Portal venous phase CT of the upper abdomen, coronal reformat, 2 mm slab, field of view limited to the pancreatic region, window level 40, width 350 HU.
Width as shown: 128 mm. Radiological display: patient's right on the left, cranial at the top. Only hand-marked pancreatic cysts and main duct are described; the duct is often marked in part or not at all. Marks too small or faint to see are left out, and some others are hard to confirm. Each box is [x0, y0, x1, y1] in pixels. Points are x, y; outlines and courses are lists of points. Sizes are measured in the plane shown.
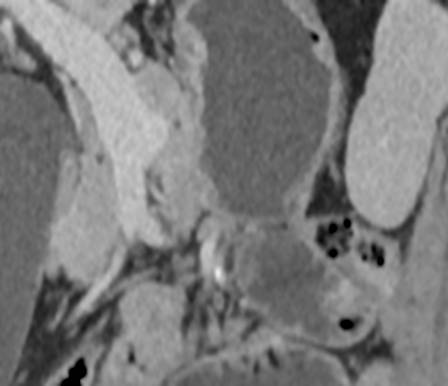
{"main duct": "The main pancreatic duct meets this plane in two places, about 3 mm in diameter.", "position": "First duct segment at (99, 158). Position of the second duct segment: (177, 124).", "impression": "Main pancreatic duct up to about 3 mm in this view."}